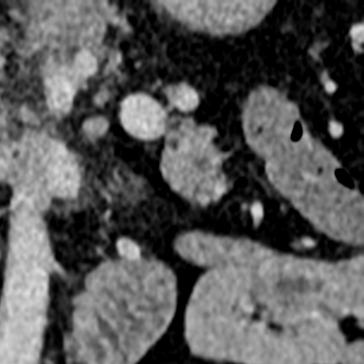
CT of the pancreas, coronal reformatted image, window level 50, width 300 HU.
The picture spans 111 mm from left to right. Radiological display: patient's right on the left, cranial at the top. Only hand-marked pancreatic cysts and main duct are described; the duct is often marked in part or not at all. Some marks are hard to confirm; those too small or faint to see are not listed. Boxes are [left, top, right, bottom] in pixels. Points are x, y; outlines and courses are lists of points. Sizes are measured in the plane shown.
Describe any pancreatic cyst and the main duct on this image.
A cyst is seen in the pancreas; it measures about 9 by 5 mm here. The main pancreatic duct is cut across, about 4 mm in caliber. The edge of the cyst runs through 133,176 139,181 139,192 143,198 136,203 131,202 126,198 127,194 134,186 130,182 130,178. Main duct: (201, 165).